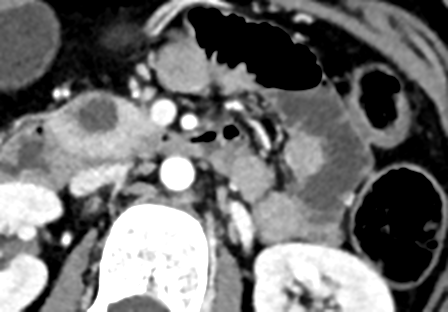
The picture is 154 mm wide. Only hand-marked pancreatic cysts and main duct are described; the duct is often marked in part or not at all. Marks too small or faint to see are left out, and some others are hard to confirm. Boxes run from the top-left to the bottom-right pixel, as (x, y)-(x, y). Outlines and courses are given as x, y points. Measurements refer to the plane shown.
Portal venous phase CT of the upper abdomen, transverse slice, averaged over 3 mm, field of view limited to the pancreatic region, abdominal window (level 50, width 300 HU).
{"cysts": "This slice shows a cyst in the pancreas, about 15 x 12 mm.", "measurements": "Its attenuation is about 20 HU; the surrounding tissue measures about 115 HU.", "position": "Position of the cyst: (75, 98)-(117, 132).", "impression": "Pancreatic cyst."}